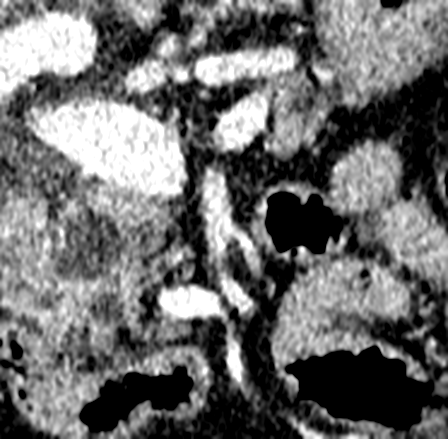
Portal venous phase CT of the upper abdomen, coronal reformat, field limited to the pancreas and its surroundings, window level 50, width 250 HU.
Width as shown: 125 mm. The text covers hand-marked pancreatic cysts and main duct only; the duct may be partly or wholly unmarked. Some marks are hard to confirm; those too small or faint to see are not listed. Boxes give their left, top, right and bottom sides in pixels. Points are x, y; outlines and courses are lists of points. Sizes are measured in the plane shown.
{"cysts": "Three cystic areas are seen in the pancreas on this plane. They are listed from left to right on the picture. The first measures about 24 x 19 mm. The second measures about 7 by 5 mm. The third measures about 9 by 7 mm. The first and second belong to a single lesion that the plane cuts more than once.", "measurements": "The attenuation of the first is about 10 HU. The attenuation of the third is about 10 HU; the surrounding tissue measures about 65 HU.", "position": "Outline of the first area: (68, 219) (114, 220) (118, 232) (127, 242) (128, 252) (131, 256) (130, 259) (123, 258) (119, 264) (110, 270) (109, 275) (99, 277) (89, 283) (85, 283) (77, 277) (56, 280) (54, 274) (61, 261) (62, 254) (74, 236) (65, 227) (65, 221). Second area: left=136, top=222, right=155, bottom=246. Outline of the third area: (302, 86) (311, 87) (316, 91) (311, 105) (311, 114) (307, 118) (304, 118) (293, 110) (291, 103) (292, 93).", "impression": "Two pancreatic cysts in this view."}